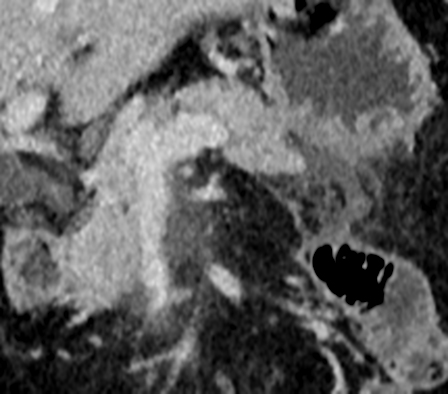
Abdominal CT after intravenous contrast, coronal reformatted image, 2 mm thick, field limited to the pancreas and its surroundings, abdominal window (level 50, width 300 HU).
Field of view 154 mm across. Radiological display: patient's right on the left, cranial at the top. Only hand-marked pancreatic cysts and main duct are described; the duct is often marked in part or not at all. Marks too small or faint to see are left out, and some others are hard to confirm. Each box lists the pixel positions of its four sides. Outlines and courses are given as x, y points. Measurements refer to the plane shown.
Description: The main duct is cut in two separate segments on this plane, about 3 mm in diameter. First duct segment at (124, 207). Second duct segment: (257, 127).
Summary: Main duct up to about 3 mm wide where seen.